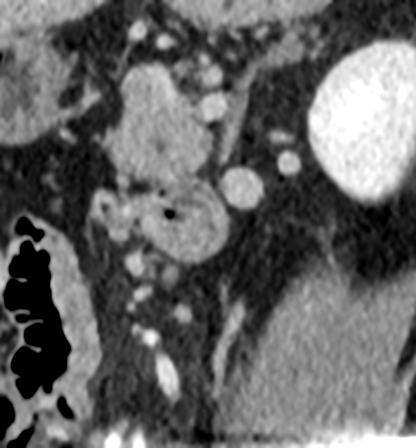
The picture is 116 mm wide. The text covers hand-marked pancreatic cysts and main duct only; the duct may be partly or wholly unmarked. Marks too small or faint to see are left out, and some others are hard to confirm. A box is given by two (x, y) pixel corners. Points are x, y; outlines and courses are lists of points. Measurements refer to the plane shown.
CT of the pancreas, sagittal reconstruction, 2 mm thick, field limited to the pancreas and its surroundings, abdominal window (level 40, width 350 HU).
This plane does not pass through a cyst. The main pancreatic duct is cut across, about 3 mm in caliber. Main duct at (160, 145).